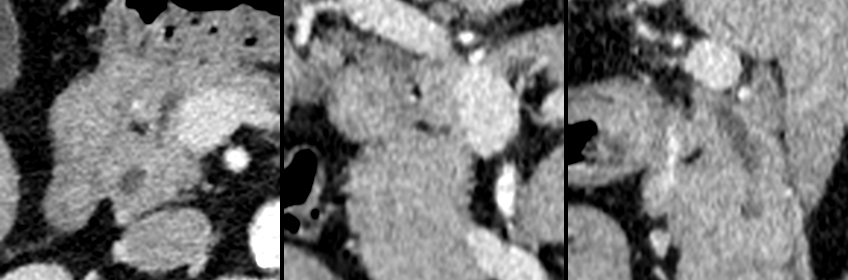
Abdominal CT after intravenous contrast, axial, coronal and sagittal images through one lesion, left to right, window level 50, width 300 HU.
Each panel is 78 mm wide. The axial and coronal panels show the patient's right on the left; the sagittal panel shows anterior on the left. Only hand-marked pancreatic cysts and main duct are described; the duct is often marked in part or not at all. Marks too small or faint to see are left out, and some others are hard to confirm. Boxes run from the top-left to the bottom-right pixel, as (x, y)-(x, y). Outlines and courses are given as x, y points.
Description: The three planes cross in a pancreatic cystic lesion. Here it spans about 5 mm from side to side, 6 mm from front to back and 5 mm from top to bottom. The main duct can be seen on the axial, coronal and sagittal panels, about 4 mm in diameter. Cyst on the axial panel: (129, 121)-(147, 134). Cyst on the coronal panel at (414, 120)-(430, 131). Cyst on the sagittal panel: (682, 147)-(702, 165).
IMPRESSION: 6 mm cystic lesion in the pancreas.